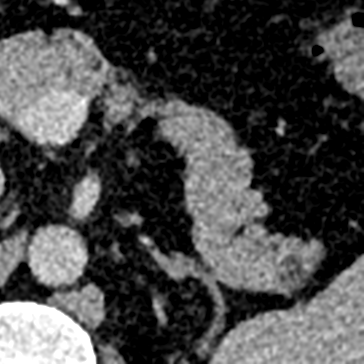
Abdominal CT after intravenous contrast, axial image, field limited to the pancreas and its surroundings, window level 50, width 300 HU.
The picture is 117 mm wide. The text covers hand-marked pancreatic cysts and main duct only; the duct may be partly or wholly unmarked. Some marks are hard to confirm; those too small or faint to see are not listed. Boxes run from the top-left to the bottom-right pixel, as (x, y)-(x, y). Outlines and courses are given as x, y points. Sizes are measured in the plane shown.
This slice shows four cysts in the pancreas. From left to right on the picture: The first is about 3 mm. The second measures about 5 mm. The third is about 3 mm. The fourth measures about 10 by 8 mm. Position of the first cyst: (68, 72). Position of the second cyst: (87, 56)-(101, 71). Third cyst at (275, 247). Fourth cyst: (281, 253)-(304, 280).